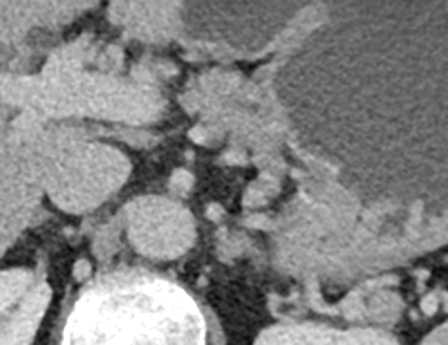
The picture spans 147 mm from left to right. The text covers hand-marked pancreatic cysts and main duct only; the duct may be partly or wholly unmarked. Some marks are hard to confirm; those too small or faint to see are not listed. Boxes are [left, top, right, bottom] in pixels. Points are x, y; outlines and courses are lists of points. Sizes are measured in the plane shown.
CT of the pancreas, transverse slice, 3 mm slab, field of view limited to the pancreatic region, soft-tissue window.
This slice does not pass through a cyst. The main duct can be followed for about 11 mm on this slice, about 3 mm in caliber. Course of the main duct: 237,102 258,113.